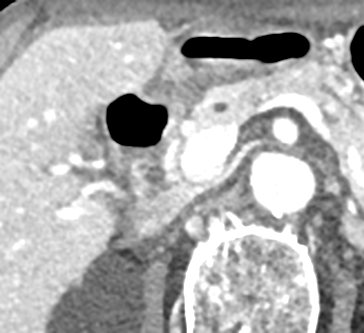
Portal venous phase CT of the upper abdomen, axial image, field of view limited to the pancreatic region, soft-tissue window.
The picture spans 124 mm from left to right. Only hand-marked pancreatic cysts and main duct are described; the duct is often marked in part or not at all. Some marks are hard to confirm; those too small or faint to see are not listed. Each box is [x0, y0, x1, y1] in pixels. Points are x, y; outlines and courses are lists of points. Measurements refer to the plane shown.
Description: This slice shows two cysts in the pancreas. They are listed from left to right on the picture. The first measures about 7 x 6 mm. The second is about 4 mm. The main pancreatic duct meets this plane in two places, 2 to 4 mm in caliber. First cyst at [145, 167, 163, 182]. Position of the second cyst: (329, 119). Position of the first duct segment: (219, 106). The second duct segment runs through 322,86 340,101.
Conclusion: Two cystic lesions of the pancreas on this image. Main pancreatic duct up to about 4 mm in this view.